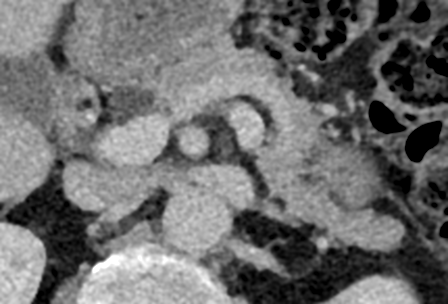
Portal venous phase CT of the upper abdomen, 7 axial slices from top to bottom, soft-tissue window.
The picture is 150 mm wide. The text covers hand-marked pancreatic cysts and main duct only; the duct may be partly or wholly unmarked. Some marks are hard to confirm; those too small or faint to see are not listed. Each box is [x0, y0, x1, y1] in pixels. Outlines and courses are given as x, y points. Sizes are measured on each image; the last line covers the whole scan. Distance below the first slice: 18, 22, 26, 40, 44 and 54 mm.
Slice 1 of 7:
Pancreatic cyst, about 15 by 13 mm in this plane. Cyst: [114, 87, 153, 124].
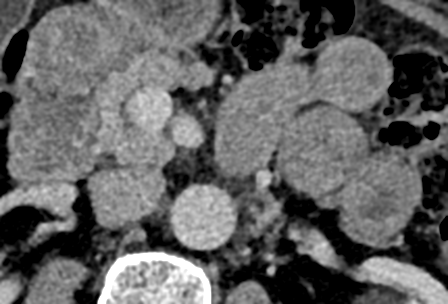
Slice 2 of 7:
This slice does not pass through a cyst. The main pancreatic duct runs in this plane for about 20 mm, about 3 mm in diameter. Course of the main duct: 127,125 122,109 138,87.
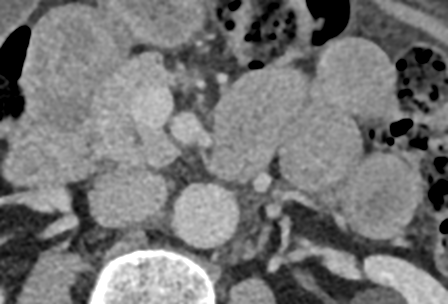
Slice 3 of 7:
No pancreatic cyst is seen on this slice. The main pancreatic duct is cut across, about 3 mm in diameter. Position of the main duct: (138, 141).
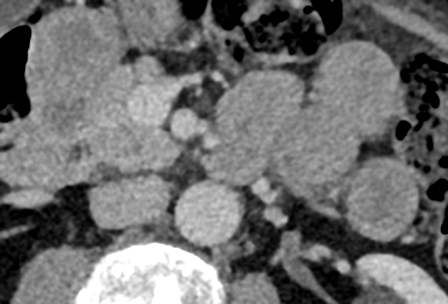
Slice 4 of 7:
No pancreatic cyst is seen on this slice. The main duct crosses this plane, about 3 mm in diameter. Position of the main duct: (136, 148).
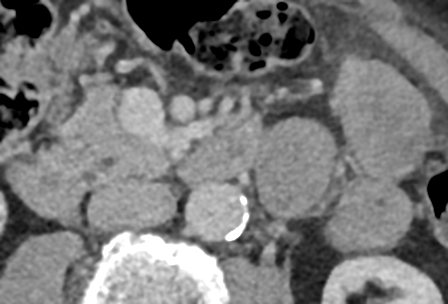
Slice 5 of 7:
No pancreatic cyst is seen on this slice. The main duct crosses this plane, about 4 mm wide. Main duct at (104, 163).
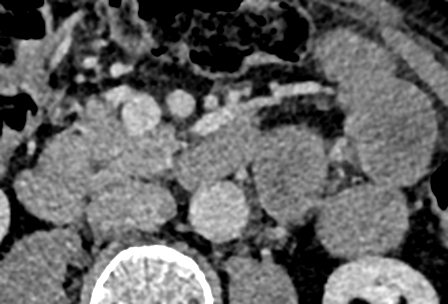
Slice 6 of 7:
No pancreatic cyst is seen on this slice. The main pancreatic duct is cut across, about 4 mm wide. Position of the main duct: (95, 165).
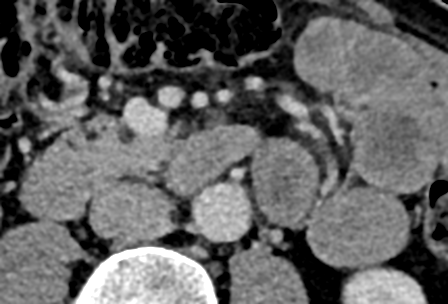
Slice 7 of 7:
This slice shows a cyst in the pancreas, about 6 mm. It lies less than 1 mm from the main pancreatic duct on this image. The main duct crosses this plane, about 2 mm wide. Cyst: [118, 126, 133, 143]. Main duct at (135, 135).
Impression: Two pancreatic cysts; the largest measures up to 18 mm. The main duct measures up to about 4 mm.